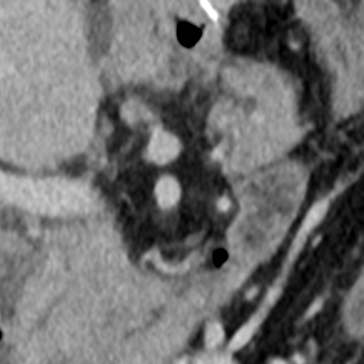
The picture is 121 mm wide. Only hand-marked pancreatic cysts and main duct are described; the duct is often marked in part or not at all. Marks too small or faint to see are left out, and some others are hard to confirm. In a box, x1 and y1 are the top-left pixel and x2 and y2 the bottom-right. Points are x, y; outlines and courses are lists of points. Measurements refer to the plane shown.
Abdominal CT after intravenous contrast, coronal reformat, 2 mm thick, soft-tissue window.
There is a pancreatic cyst, measuring about 10 by 7 mm on this plane. It measures about 25 HU, against about 70 HU in the tissue around it. Cyst at x1=229 y1=92 x2=256 y2=116.